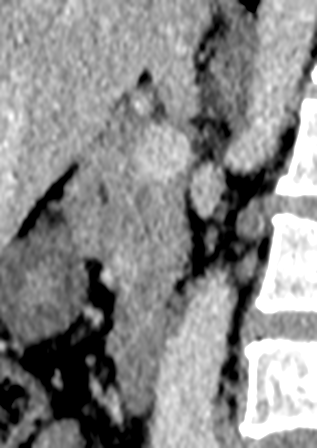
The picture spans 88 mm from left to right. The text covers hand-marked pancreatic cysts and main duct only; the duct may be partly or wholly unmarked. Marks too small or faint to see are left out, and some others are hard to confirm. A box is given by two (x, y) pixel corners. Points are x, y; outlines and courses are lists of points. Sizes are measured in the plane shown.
Portal venous CT of the pancreas, sagittal reformatted image, 2 mm slab, abdominal window (level 70, width 220 HU).
Description: This plane does not pass through a cyst. The main pancreatic duct is cut across, about 2 mm in caliber. Main duct: (102, 192).
Conclusion: Main pancreatic duct up to about 2 mm in this view.